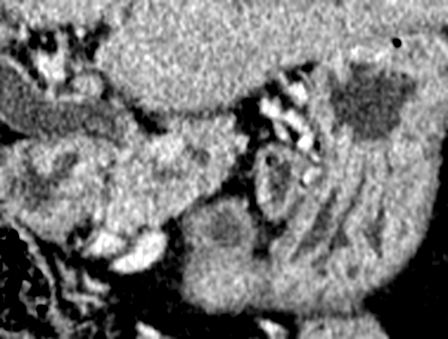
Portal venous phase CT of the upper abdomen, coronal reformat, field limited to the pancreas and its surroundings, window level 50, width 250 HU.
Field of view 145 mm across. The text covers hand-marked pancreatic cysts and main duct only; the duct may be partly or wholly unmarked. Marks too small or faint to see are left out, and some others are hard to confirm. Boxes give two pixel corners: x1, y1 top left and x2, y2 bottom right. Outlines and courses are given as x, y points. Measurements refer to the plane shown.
There is a pancreatic cyst, measuring about 10 x 6 mm on this plane. The main pancreatic duct is cut across, about 4 mm wide. Cyst: x1=185 y1=140 x2=207 y2=165. Position of the main duct: (176, 174).